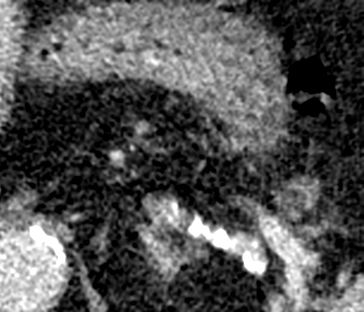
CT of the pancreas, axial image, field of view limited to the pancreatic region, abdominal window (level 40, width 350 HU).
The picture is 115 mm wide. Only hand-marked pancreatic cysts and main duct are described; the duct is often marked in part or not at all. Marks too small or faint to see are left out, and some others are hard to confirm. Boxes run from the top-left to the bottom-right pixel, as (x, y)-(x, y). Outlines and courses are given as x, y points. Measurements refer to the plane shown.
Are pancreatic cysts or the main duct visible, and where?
There is a pancreatic cystic lesion, measuring about 7 x 6 mm on this slice. It measures about 5 HU. Cyst at (285, 190)-(305, 208).